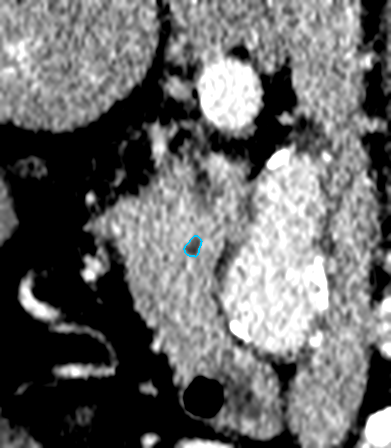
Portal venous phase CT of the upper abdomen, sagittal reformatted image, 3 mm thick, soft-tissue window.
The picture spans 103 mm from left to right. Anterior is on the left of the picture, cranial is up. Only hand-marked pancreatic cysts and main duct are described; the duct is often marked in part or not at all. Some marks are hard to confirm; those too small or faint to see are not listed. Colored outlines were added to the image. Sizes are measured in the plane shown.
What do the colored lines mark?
The structure outlined in blue is the main pancreatic duct. The main duct crosses this plane, about 3 mm in diameter.